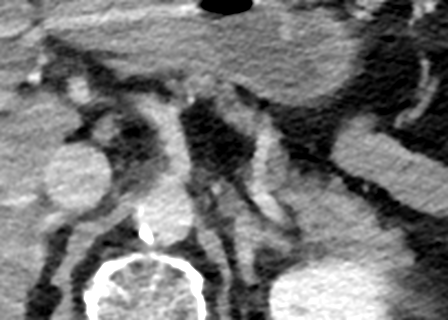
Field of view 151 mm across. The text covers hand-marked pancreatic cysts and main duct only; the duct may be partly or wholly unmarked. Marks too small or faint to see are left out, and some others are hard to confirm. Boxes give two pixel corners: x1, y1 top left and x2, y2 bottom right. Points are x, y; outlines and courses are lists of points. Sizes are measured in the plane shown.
Abdominal CT, portal venous phase, axial slice, 3 mm thick, field limited to the pancreas and its surroundings, abdominal window (level 40, width 350 HU).
{"main duct": "An 11 mm stretch of the main pancreatic duct lies in the plane, about 3 mm wide.", "position": "Course of the main duct: 327,210 347,225.", "impression": "Main pancreatic duct up to about 3 mm in this view."}